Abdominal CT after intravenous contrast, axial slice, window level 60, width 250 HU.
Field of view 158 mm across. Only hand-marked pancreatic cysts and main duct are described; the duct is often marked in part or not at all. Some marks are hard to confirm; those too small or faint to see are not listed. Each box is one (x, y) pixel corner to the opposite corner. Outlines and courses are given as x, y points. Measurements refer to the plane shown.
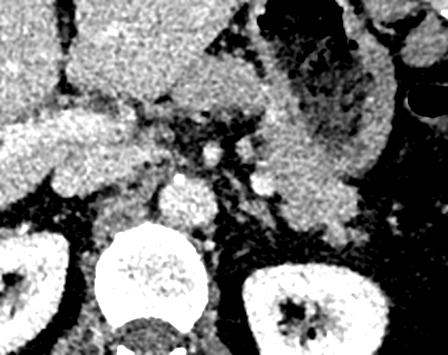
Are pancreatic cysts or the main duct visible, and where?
This slice shows a cyst in the pancreas, about 5 mm. Cyst: (263, 139) to (273, 152).